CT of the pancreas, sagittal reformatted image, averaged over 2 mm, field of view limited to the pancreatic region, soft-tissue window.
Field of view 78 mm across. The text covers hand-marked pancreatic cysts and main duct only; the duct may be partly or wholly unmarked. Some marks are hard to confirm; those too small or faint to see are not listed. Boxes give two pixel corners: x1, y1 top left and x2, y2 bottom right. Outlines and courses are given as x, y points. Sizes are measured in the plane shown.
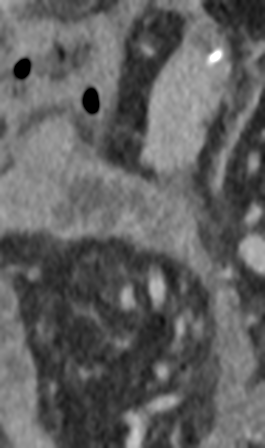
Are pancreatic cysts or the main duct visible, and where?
A cystic lesion is seen in the pancreas; it measures about 5 mm here. Cyst at (202, 43).